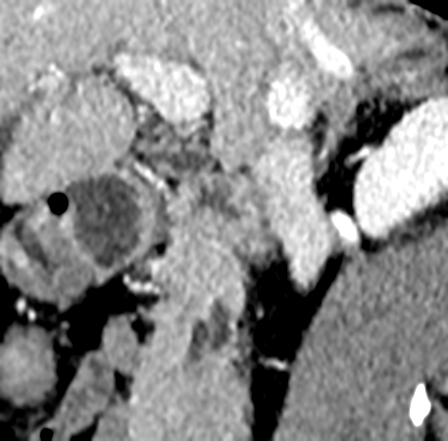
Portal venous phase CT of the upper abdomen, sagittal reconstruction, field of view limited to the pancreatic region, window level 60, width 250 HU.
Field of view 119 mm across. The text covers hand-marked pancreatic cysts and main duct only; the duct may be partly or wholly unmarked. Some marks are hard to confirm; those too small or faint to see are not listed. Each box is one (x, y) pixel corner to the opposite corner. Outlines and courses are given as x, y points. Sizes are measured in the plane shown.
No pancreatic cyst is seen on this plane. The main duct crosses this plane, about 4 mm in diameter. Main duct: (200, 333).